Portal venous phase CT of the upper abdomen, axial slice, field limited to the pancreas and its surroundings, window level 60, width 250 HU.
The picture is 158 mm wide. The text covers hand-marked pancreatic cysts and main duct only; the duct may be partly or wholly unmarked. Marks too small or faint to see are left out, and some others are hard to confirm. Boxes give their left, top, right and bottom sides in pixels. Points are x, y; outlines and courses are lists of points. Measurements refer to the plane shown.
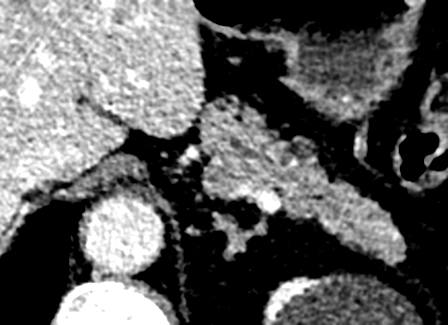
This slice shows a cyst in the pancreas, about 8 by 4 mm. The main duct crosses this plane, about 2 mm in caliber. Cyst at left=288, top=141, right=311, bottom=153. Main duct at (292, 178).